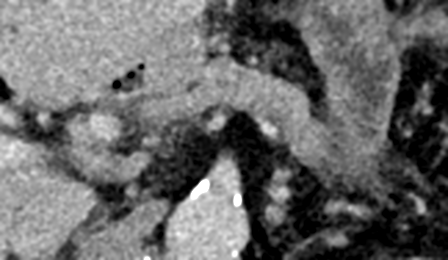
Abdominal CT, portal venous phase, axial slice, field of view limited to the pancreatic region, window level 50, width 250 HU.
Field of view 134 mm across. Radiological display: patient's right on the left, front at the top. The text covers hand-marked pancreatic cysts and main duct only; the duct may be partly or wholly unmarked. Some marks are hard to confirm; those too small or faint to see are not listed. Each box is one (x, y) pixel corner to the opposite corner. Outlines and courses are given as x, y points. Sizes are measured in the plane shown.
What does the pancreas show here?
This slice does not pass through a cyst. The main duct crosses this plane, about 2 mm wide. Position of the main duct: (218, 82).